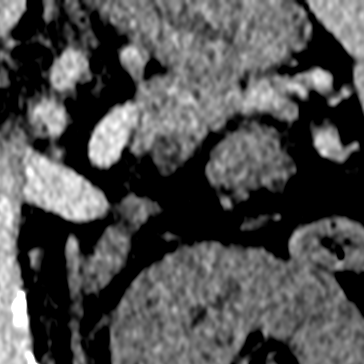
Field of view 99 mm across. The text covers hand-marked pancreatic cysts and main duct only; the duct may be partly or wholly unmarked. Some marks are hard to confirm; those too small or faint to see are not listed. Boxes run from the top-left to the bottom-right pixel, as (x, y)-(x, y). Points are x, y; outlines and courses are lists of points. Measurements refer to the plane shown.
CT of the pancreas, coronal reconstruction, field limited to the pancreas and its surroundings, window level 70, width 220 HU.
A single pancreatic lesion appears as two separate cystic areas that join on other planes. They are listed from left to right, the upper first where one lies above another. The first measures about 4 mm. The second is about 8 x 6 mm. First part at (161, 139). Second part at (160, 149)-(181, 174).